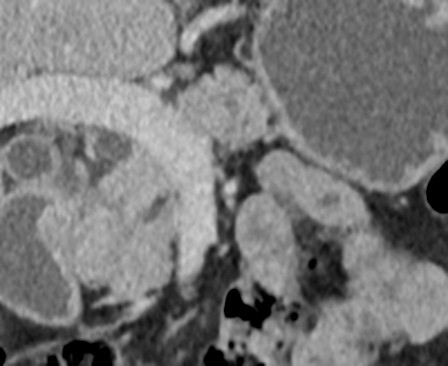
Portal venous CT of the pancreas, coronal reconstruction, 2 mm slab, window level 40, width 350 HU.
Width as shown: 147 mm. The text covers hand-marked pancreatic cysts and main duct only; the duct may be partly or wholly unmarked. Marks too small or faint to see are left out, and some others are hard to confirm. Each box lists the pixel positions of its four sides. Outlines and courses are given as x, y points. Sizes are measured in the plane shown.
Description: This plane does not pass through a cyst. The main pancreatic duct meets this plane in three places, about 4 mm in diameter. First duct segment at (158, 204). Second duct segment at (231, 104). Third duct segment at (245, 123).
Impression: Main pancreatic duct up to about 4 mm in this view.